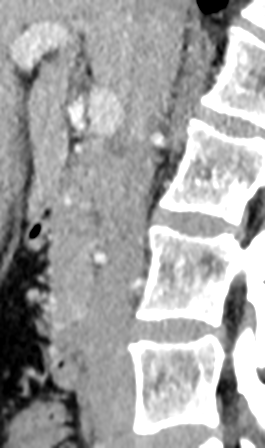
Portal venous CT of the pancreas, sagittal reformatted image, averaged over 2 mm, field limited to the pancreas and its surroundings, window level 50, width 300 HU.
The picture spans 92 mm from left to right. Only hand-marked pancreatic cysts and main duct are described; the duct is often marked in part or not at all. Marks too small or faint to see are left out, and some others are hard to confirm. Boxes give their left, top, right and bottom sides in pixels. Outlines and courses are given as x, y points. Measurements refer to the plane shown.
No pancreatic cyst is seen on this plane. The main pancreatic duct meets this plane in two places, about 3 mm in diameter. First duct segment: (61, 364). Second duct segment: (96, 216).